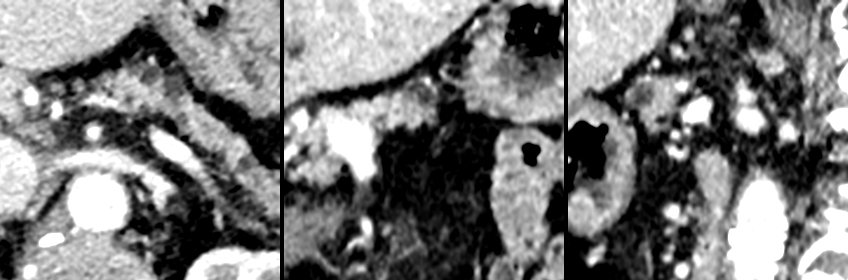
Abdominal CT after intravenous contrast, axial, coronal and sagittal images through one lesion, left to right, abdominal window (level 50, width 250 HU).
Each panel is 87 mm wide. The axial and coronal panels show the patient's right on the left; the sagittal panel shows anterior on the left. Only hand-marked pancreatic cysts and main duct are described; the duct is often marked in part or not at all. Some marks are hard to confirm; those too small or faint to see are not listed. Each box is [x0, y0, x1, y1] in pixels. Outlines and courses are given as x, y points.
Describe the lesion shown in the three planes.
The three planes cross in a pancreatic cyst. On these planes it measures about 6 mm transverse, 6 mm anteroposterior and 7 mm craniocaudal. Three further cysts are also in view. Cyst on the axial panel: [140, 66, 158, 84]. Cyst on the coronal panel at [415, 84, 433, 105]. Cyst on the sagittal panel: [634, 85, 652, 106].